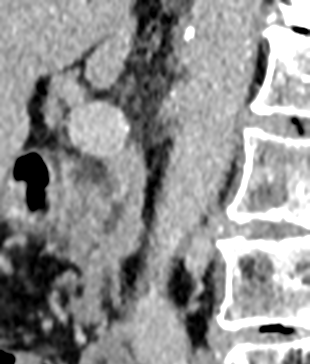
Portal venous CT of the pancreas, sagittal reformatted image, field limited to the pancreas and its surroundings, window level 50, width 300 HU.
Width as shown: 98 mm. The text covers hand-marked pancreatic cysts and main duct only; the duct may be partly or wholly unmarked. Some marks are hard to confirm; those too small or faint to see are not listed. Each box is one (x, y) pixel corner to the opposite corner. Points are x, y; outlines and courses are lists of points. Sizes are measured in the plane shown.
This plane shows a cystic lesion in the pancreas, about 14 x 10 mm. Its attenuation is about 10 HU; the surrounding tissue measures about 90 HU. The main duct crosses this plane, about 3 mm in caliber. The edge of the cyst runs through 84,152 93,155 103,164 109,181 107,184 82,183 76,179 73,173 73,156. Main duct at (107, 195).